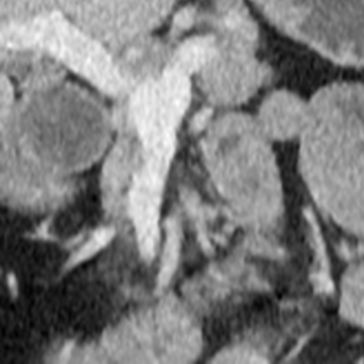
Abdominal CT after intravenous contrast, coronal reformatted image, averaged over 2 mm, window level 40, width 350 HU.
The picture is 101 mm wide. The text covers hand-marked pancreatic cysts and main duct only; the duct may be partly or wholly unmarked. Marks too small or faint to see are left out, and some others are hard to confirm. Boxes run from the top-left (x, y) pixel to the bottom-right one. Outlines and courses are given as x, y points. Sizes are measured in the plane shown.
Findings: Pancreatic cystic lesion, about 4 mm in this plane. It comes within 1 mm of the main duct here. The main duct crosses this plane, about 2 mm in caliber. Position of the cyst: (134, 145). Position of the main duct: (129, 156).
IMPRESSION: Cystic lesion in the pancreas. Main duct up to about 2 mm wide where seen.